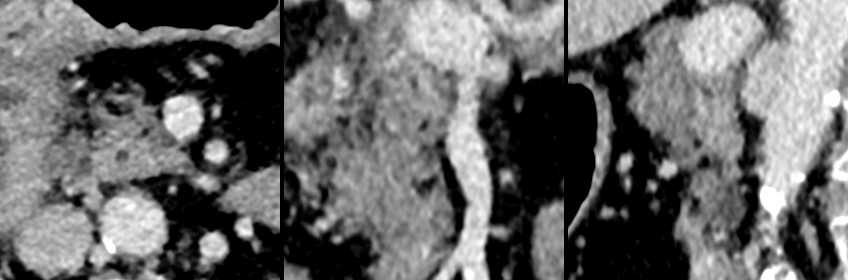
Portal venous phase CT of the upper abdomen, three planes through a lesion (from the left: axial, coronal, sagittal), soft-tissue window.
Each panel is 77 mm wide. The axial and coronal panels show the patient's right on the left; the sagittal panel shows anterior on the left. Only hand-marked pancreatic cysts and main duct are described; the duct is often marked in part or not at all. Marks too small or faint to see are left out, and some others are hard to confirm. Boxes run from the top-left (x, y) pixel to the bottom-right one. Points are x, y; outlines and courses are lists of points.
{"lesion": "The three planes cross in a pancreatic cyst. On these planes it measures about 4 mm transverse, 3 mm anteroposterior and 4 mm craniocaudal. The panels also cut one other cyst.", "main duct": "The main pancreatic duct is visible on the axial and coronal panels, about 3 mm in diameter. The lesion lies about 5 mm from the main pancreatic duct.", "position": "Cyst on the axial panel: (146, 131). Cyst on the coronal panel at (424, 125). Cyst on the sagittal panel at (697, 143).", "impression": "Pancreatic cyst, up to 4 mm."}